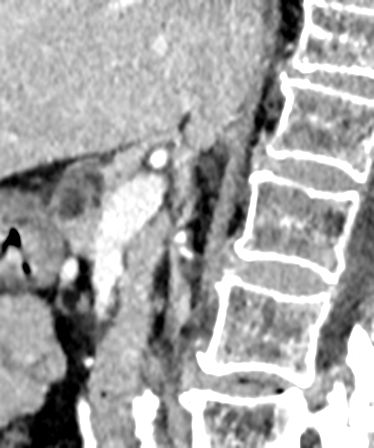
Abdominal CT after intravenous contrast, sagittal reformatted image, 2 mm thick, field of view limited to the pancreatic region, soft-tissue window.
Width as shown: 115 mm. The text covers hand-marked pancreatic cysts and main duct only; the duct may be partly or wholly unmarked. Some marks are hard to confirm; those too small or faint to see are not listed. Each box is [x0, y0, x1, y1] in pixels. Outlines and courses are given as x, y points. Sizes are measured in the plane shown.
{"cysts": "A cystic lesion is seen in the pancreas; it measures about 1.8 x 1.3 cm here.", "measurements": "Its attenuation is about 25 HU.", "main duct": "The main pancreatic duct is cut across, about 4 mm in diameter.", "position": "Cyst: [54, 169, 104, 219]. Main duct at (96, 201).", "impression": "Cystic lesion in the pancreas. Main duct up to about 4 mm wide where seen."}